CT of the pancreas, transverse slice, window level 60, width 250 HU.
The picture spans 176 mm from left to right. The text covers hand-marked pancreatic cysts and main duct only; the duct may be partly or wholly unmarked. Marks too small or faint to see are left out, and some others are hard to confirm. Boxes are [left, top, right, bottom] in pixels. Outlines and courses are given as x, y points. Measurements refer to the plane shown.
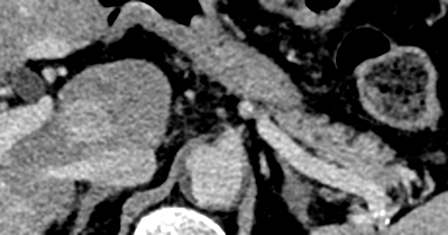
FINDINGS: This slice does not pass through a cyst. The main pancreatic duct meets this plane in two places, about 2 mm in diameter. Position of the first duct segment: (317, 136). Position of the second duct segment: (367, 162).
Summary: Main duct up to about 2 mm wide where seen.